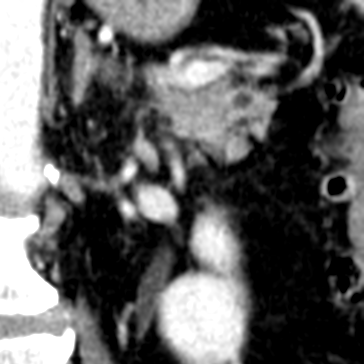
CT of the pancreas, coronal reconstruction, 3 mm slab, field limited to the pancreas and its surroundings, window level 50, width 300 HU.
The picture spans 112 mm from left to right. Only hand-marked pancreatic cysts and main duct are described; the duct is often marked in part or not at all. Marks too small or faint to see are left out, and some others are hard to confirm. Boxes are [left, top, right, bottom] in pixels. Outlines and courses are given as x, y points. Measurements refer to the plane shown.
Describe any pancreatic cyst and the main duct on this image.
Pancreatic cystic lesion, about 6 by 5 mm in this plane. Cyst at [234, 91, 251, 107].